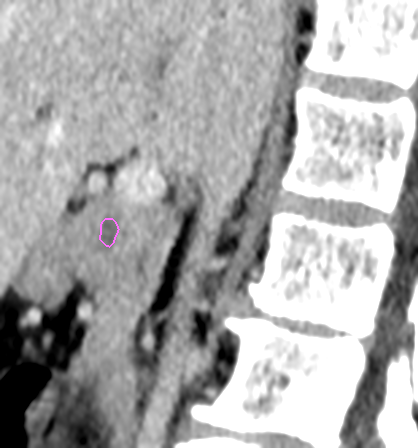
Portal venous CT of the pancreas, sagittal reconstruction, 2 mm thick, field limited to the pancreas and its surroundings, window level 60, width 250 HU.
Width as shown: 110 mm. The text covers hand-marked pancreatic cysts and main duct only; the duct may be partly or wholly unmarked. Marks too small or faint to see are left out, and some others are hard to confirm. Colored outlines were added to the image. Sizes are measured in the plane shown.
The pink outline marks the main pancreatic duct. This plane does not pass through a cyst. The main duct crosses this plane, about 4 mm wide.